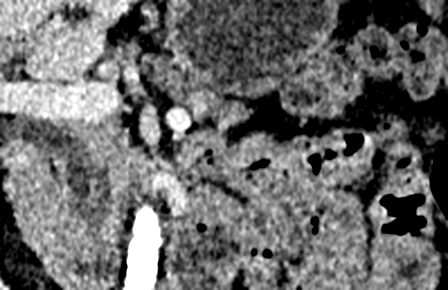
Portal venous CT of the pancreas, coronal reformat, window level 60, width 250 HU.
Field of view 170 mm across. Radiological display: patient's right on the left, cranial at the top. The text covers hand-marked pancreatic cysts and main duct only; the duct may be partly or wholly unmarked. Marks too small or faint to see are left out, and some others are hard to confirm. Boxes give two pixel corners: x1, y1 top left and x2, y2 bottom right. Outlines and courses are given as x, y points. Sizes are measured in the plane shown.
- Cysts: No pancreatic cyst is seen on this plane.
- Main duct: The main duct can be followed for about 20 mm on this plane, about 5 mm in caliber.
- Position: Course of the main duct: 100,217 103,195 103,171.
- Impression: Main pancreatic duct up to about 5 mm in this view.